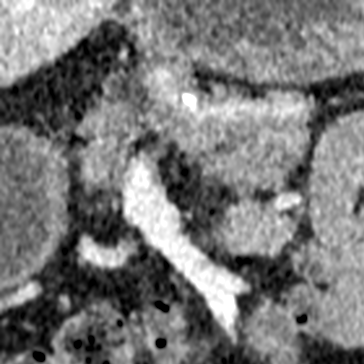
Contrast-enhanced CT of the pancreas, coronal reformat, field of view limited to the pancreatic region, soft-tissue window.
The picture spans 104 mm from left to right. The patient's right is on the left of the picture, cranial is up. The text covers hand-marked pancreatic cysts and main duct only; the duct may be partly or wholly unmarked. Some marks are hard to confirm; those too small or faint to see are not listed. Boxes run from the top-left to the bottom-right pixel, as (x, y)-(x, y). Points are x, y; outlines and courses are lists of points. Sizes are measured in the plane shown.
There is a pancreatic cystic lesion, measuring about 16 by 12 mm on this plane. Its attenuation is about -5 HU. Cyst: (112, 66)-(154, 115).